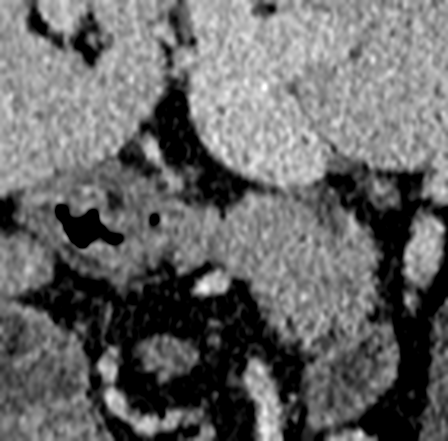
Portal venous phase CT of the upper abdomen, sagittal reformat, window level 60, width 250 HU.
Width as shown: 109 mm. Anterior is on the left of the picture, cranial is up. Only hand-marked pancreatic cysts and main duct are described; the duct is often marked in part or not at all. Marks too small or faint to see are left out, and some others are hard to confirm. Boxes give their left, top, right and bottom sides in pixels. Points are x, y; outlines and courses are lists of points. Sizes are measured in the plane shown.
Pancreatic cystic lesion, about 6 by 2 mm in this plane. Position of the cyst: left=341, top=275, right=356, bottom=295.